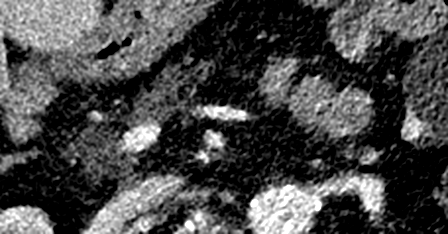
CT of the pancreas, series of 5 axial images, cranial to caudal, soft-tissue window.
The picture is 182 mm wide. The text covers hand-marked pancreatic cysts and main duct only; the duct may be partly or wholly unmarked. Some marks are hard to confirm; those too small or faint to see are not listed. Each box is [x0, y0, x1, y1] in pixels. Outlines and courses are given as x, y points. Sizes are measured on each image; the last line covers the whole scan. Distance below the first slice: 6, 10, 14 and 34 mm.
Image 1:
Pancreatic cyst, about 2.2 x 1.9 cm in this plane. Cyst at [80, 127, 130, 180].
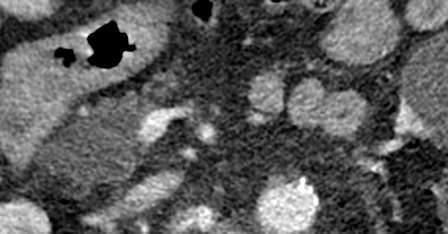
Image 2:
This slice shows a cyst in the pancreas, about 44 by 31 mm. Its attenuation is about 0 HU. Position of the cyst: [39, 101, 138, 183].
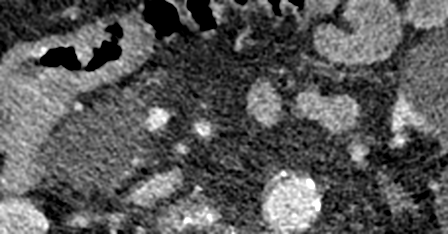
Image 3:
There is a pancreatic cyst, measuring about 4.7 x 3.4 cm on this slice. Position of the cyst: [39, 98, 147, 190].
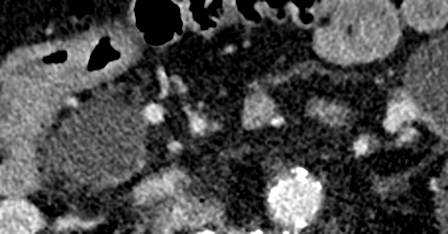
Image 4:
This slice shows a cyst in the pancreas, about 39 by 29 mm. Its attenuation is about 0 HU. Cyst at [52, 105, 143, 183].
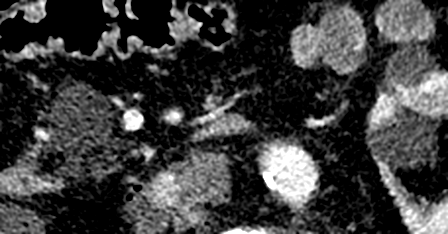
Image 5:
Pancreatic cyst, about 2.8 x 2.6 cm in this plane. Cyst at [50, 84, 113, 151].
Summary: One cyst in the pancreas, 58 mm.